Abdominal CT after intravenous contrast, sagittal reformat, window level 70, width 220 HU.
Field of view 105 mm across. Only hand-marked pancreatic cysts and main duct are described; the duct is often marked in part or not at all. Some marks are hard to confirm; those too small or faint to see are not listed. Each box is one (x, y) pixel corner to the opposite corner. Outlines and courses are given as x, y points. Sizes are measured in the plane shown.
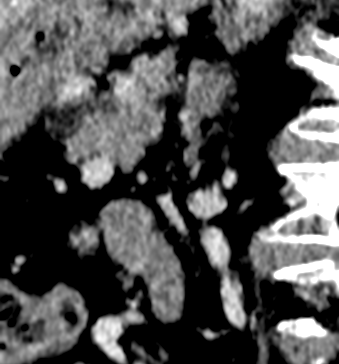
Description: There is a pancreatic cystic lesion, measuring about 14 by 8 mm on this plane. It measures about -5 HU. The edge of the cyst runs through 72,102 78,105 80,111 79,121 75,131 64,138 46,135 44,132 47,120 62,111.
IMPRESSION: Pancreatic cystic lesion, up to 14 mm.